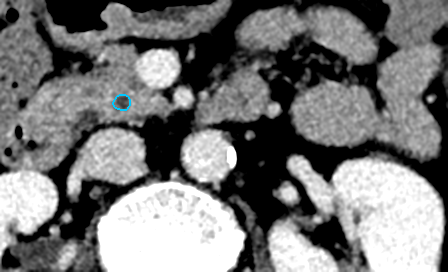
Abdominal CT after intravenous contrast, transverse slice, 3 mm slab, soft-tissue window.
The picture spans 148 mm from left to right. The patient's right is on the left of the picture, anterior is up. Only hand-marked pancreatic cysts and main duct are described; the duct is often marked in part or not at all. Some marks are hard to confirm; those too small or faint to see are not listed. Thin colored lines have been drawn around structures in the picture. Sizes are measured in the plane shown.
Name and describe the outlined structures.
The blue outline marks the main pancreatic duct. No pancreatic cyst is seen on this slice. The main duct crosses this plane, about 4 mm in diameter.